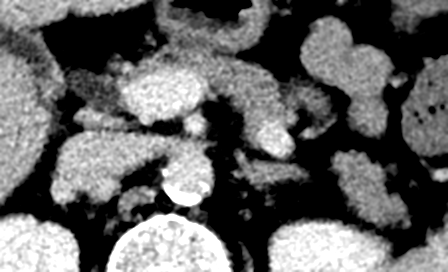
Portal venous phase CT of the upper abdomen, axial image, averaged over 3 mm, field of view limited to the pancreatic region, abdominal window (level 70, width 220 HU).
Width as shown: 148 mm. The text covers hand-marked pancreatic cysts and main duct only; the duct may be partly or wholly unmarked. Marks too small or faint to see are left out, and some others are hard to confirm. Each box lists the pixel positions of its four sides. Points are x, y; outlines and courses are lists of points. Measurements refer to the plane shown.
- Cysts: No pancreatic cyst is seen on this slice.
- Main duct: The main pancreatic duct is cut across, about 4 mm wide.
- Position: Main duct at (166, 57).
- Impression: Main duct up to about 4 mm wide where seen.